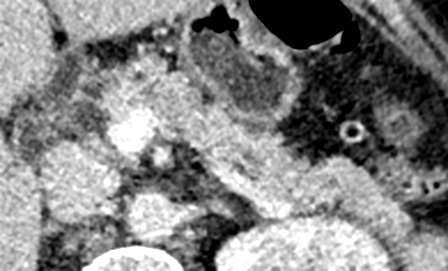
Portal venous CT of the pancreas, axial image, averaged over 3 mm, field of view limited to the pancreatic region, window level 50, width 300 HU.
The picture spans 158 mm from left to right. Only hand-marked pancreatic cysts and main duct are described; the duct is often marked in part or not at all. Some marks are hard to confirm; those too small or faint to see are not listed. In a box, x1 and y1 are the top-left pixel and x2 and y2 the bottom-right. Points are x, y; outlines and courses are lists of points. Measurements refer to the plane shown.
No pancreatic cyst is seen on this slice. The main pancreatic duct meets this plane in three places, about 3 mm in diameter. First duct segment: (137, 76). Second duct segment: (246, 156). Third duct segment at (332, 181).